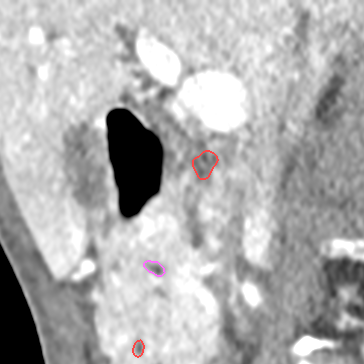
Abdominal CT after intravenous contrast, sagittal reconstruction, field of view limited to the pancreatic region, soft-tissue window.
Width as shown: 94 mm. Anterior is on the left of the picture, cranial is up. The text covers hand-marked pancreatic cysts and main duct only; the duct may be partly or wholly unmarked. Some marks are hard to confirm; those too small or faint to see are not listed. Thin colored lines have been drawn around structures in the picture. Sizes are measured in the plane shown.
Description: The red outlines mark pancreatic cysts. The structure outlined in pink is the main pancreatic duct. This plane shows two cysts in the pancreas. They are listed from left to right on the picture. The first measures about 4 mm. The second is about 7 x 5 mm. The main duct crosses this plane, about 2 mm wide.
IMPRESSION: Two cystic lesions of the pancreas on this image. Main pancreatic duct up to about 2 mm in this view.